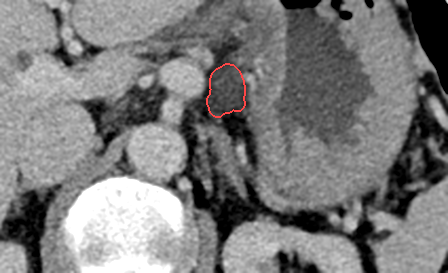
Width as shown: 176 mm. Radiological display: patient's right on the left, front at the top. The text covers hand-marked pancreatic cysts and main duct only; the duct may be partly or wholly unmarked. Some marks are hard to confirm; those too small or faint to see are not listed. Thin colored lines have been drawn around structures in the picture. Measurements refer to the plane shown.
Abdominal CT after intravenous contrast, axial slice, 3 mm slab, field of view limited to the pancreatic region, window level 50, width 250 HU.
- Outlines: The red outline marks a pancreatic cyst.
- Cysts: There is a pancreatic cystic lesion, measuring about 21 by 14 mm on this slice.
- Impression: Cystic lesion in the pancreas.